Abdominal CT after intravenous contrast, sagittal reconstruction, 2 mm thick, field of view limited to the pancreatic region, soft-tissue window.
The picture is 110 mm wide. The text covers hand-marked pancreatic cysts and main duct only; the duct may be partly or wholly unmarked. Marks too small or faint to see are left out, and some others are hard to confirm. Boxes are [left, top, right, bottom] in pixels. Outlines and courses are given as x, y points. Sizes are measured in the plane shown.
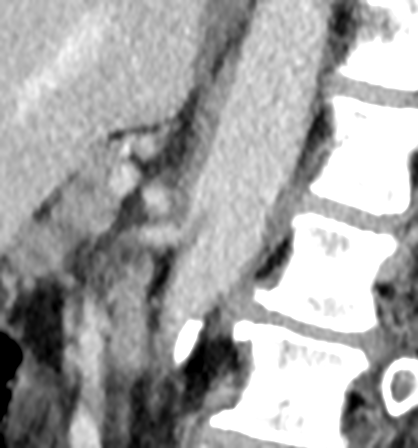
Findings: No pancreatic cyst is seen on this plane. The main duct crosses this plane, about 3 mm in caliber. Main duct: (89, 187).
Summary: Main pancreatic duct up to about 3 mm in this view.